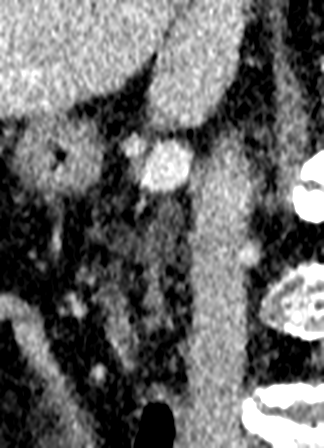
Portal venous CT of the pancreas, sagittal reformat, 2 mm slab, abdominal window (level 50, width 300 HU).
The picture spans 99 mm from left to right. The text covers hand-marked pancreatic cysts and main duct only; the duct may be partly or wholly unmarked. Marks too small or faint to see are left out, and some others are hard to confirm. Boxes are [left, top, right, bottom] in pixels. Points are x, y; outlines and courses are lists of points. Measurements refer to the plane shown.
Findings: A cyst is seen in the pancreas; it measures about 18 by 12 mm here. The edge of the cyst runs through 154,216 172,217 172,221 165,227 168,232 168,237 174,242 172,257 160,263 138,262 133,258 132,246 129,240 143,230 150,228.
Impression: Pancreatic cyst.